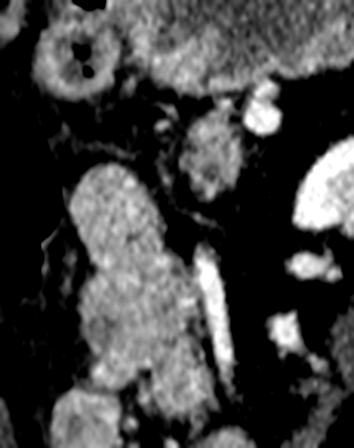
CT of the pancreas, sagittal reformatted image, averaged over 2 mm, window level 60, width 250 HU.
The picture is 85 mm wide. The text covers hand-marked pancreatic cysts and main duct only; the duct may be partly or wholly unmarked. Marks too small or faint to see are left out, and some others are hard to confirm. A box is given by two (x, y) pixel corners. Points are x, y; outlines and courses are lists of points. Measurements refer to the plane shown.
This plane shows a cystic lesion in the pancreas, about 4 mm. Cyst: (210, 171).